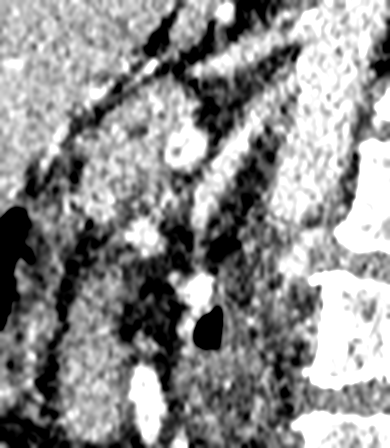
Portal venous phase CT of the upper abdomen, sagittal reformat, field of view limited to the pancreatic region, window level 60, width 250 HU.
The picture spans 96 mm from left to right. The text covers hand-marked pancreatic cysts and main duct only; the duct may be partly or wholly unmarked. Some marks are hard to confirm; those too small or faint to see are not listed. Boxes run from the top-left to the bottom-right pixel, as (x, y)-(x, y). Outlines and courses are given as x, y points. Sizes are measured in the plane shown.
Findings: No pancreatic cyst is seen on this plane. The main duct crosses this plane, about 3 mm wide. Main duct at (139, 133).
Summary: Main pancreatic duct up to about 3 mm in this view.